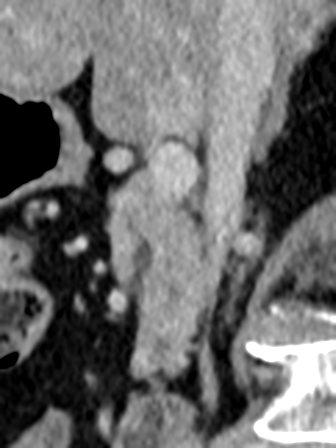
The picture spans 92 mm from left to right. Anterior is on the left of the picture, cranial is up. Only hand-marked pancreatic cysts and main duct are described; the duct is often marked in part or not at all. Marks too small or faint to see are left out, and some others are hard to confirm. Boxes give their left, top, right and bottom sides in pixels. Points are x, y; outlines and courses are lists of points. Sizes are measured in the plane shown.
CT of the pancreas, sagittal reformatted image, 2 mm thick, soft-tissue window.
FINDINGS: This plane shows a cystic lesion in the pancreas, about 15 x 6 mm. It comes within 1 mm of the main duct here. The main pancreatic duct meets this plane in two places, about 2 mm in diameter. Position of the cyst: left=129, top=237, right=152, bottom=290. Position of the first duct segment: (134, 232). Position of the second duct segment: (173, 292).
Summary: Pancreatic cystic lesion, up to 15 mm. Main pancreatic duct up to about 2 mm in this view.